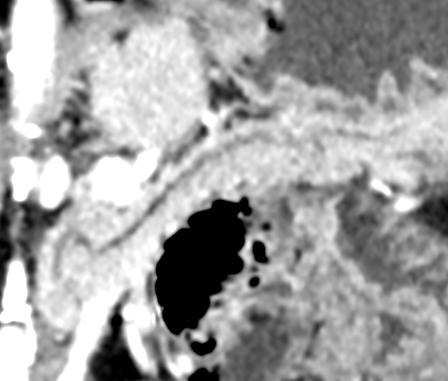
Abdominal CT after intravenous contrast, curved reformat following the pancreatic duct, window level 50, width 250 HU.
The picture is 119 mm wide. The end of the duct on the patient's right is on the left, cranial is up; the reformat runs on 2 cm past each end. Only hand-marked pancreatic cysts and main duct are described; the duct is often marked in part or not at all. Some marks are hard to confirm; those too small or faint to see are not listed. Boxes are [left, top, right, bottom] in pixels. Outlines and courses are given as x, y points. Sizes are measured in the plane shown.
{"cysts": "There is a pancreatic cyst, measuring about 4 mm on this reformat.", "main duct": "The longest visible stretch of the main duct spans about 75 mm, with two further segments on this reformat; it is about 3 mm in caliber.", "position": "Position of the cyst: (319, 146). The first duct segment runs through 72,231 117,242 156,203 197,164 244,140 297,144. Position of the second duct segment: (325, 132). The third duct segment runs through 342,133 376,138.", "impression": "Cyst in the pancreas. Main duct up to about 3 mm wide where seen."}